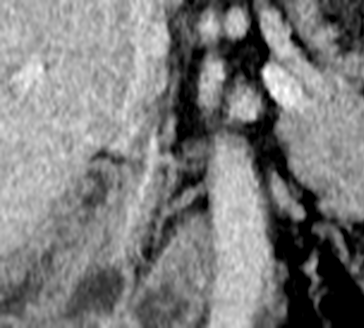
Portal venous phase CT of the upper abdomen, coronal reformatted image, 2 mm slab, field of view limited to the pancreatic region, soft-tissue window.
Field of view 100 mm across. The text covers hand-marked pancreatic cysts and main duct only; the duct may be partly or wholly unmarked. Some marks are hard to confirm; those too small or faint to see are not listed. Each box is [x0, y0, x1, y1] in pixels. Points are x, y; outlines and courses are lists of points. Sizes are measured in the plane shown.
{"cysts": "There is a pancreatic cyst, measuring about 20 by 13 mm on this plane.", "measurements": "It measures about 20 HU.", "main duct": "The main duct crosses this plane, about 2 mm in diameter.", "position": "Cyst: [63, 267, 125, 322]. Main duct at (337, 152).", "impression": "Cyst in the pancreas. Main pancreatic duct up to about 2 mm in this view."}